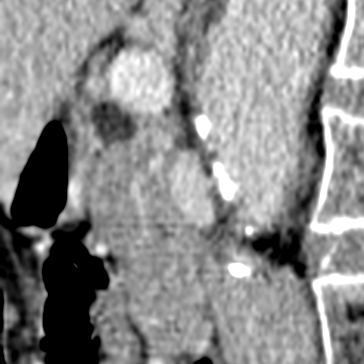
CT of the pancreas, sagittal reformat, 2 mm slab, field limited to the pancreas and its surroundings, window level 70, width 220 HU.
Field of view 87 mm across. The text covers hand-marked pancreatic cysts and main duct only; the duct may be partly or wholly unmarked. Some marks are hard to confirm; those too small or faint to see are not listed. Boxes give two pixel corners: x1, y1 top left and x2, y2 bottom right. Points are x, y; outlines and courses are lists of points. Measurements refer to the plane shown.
Description: This plane shows a cyst in the pancreas, about 13 by 9 mm. Its attenuation is about 15 HU; the surrounding tissue measures about 95 HU. Cyst at x1=93 y1=101 x2=136 y2=147.
IMPRESSION: Cyst in the pancreas.